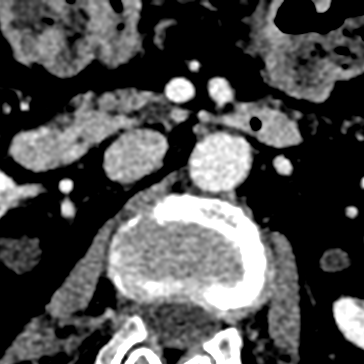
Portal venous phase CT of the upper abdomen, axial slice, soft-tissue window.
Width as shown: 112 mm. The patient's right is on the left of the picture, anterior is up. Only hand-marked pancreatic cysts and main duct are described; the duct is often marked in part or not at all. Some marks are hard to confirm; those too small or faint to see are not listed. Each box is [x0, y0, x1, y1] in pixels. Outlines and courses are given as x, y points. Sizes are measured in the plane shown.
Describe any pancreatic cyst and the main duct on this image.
This slice shows a cyst in the pancreas, about 9 by 6 mm. It measures about 10 HU, against about 50 HU in the tissue around it. Cyst: [140, 102, 168, 121].